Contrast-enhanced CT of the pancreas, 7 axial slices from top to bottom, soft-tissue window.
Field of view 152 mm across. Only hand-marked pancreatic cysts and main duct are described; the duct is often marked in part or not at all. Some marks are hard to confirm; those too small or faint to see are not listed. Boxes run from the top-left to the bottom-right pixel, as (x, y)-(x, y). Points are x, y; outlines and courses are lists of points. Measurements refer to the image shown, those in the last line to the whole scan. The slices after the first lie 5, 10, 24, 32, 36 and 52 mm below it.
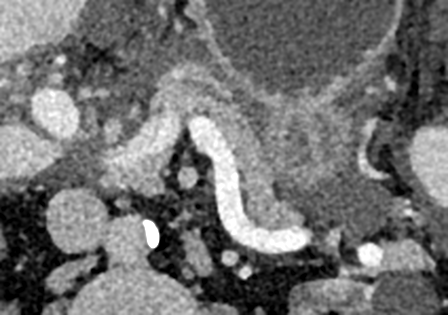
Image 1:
This slice does not pass through a cyst. A 20 mm stretch of the main pancreatic duct lies in the plane, about 3 mm in diameter. Course of the main duct: (188, 81) (212, 92) (226, 102).
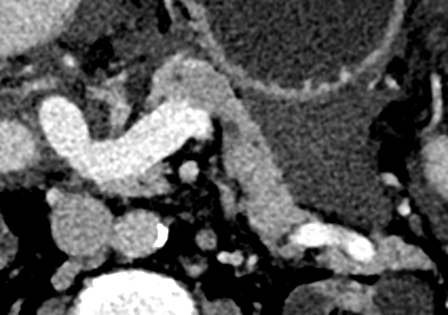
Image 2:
There is a pancreatic cyst, measuring about 6 x 4 mm on this slice. The main duct is cut in two separate segments on this slice, about 3 mm wide. Cyst at (226, 123)-(237, 140). Position of the first duct segment: (177, 77). Second duct segment: (254, 143).
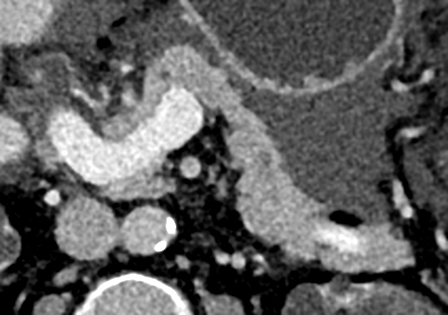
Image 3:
The main pancreatic duct meets this plane in two places, about 3 mm in diameter. First duct segment at (164, 75). Second duct segment at (266, 157).
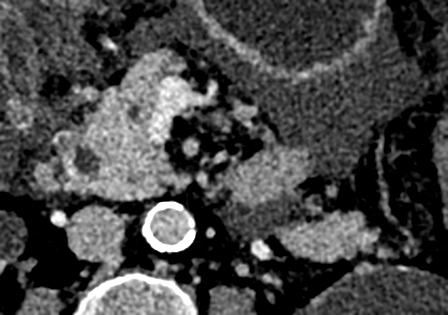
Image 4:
The main pancreatic duct is cut across, about 4 mm wide. Main duct at (132, 113).
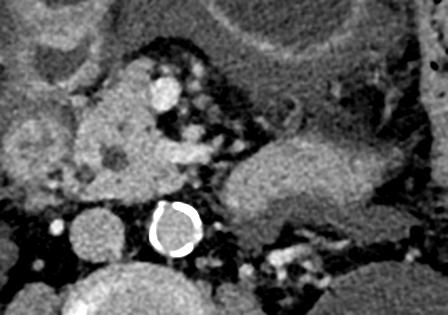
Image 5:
There is a pancreatic cyst, measuring about 12 by 9 mm on this slice. The main pancreatic duct is cut across, about 4 mm in caliber. Position of the cyst: (100, 145)-(128, 171). Main duct at (122, 125).
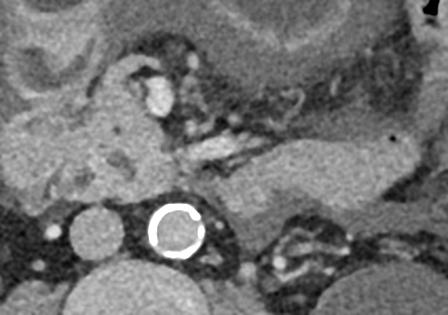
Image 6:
There is a pancreatic cyst, measuring about 9 x 6 mm on this slice. The main pancreatic duct is cut across, about 3 mm in diameter. Cyst: (108, 150)-(131, 168). Position of the main duct: (116, 130).
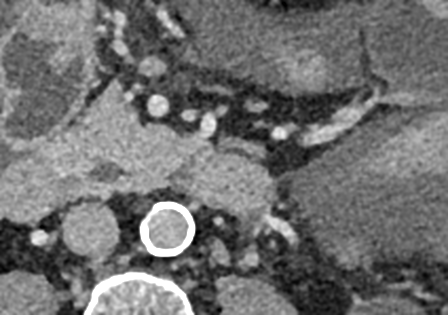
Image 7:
No pancreatic cyst is seen on this slice. The main duct crosses this plane, about 3 mm in caliber. Position of the main duct: (110, 172).
IMPRESSION: Two pancreatic cysts; the largest measures up to 16 mm. Main pancreatic duct up to about 4 mm.